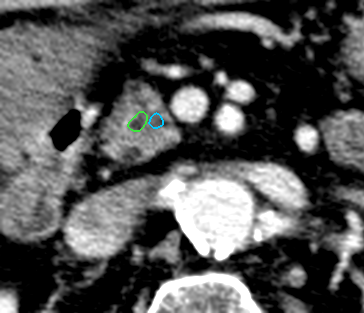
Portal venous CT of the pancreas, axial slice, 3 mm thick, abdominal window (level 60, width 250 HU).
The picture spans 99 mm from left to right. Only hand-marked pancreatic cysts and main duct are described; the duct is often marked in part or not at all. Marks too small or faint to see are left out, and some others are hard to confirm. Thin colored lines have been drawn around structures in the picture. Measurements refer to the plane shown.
- Outlines: The structure outlined in blue is a cystic lesion of the pancreas. The green outline marks the main pancreatic duct.
- Cysts: Pancreatic cyst, about 4 mm in this plane.
- Main duct: The main duct crosses this plane, about 4 mm in caliber.
- Impression: Pancreatic cyst. Main pancreatic duct up to about 4 mm in this view.